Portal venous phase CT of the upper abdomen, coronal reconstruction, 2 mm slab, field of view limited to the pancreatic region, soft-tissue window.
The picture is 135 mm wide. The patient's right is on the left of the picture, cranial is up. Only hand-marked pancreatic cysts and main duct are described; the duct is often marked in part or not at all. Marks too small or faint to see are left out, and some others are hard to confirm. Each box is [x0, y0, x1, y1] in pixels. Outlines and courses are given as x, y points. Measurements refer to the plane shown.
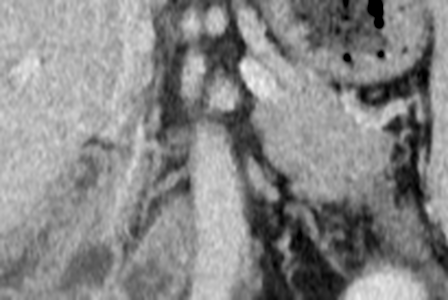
On this image: A cyst is seen in the pancreas; it measures about 20 x 13 mm here. It measures about 20 HU. The main duct crosses this plane, about 2 mm wide. Cyst: [57, 244, 114, 294]. Position of the main duct: (308, 139).
Conclusion: Cyst in the pancreas. Main duct up to about 2 mm wide where seen.